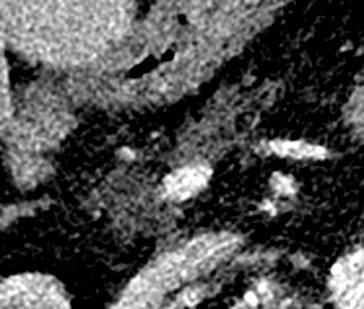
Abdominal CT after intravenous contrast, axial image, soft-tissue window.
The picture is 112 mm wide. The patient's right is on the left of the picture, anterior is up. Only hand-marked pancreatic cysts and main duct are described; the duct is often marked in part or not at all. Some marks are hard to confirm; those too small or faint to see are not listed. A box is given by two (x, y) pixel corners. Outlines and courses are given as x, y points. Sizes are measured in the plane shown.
On this image: There is a pancreatic cystic lesion, measuring about 23 x 18 mm on this slice. The edge of the cyst runs through (132, 168) (149, 173) (156, 181) (160, 197) (167, 203) (173, 217) (172, 225) (168, 230) (157, 233) (141, 231) (127, 238) (121, 238) (116, 235) (107, 216) (106, 207) (114, 188) (122, 180) (125, 172).
Impression: Cystic lesion in the pancreas.